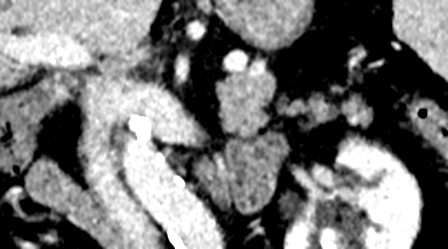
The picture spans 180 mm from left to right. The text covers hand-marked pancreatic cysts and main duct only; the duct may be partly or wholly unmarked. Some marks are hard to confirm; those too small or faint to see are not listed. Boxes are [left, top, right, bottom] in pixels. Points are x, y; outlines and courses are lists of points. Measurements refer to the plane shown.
Abdominal CT after intravenous contrast, coronal reformat, 3 mm slab, field of view limited to the pancreatic region, soft-tissue window.
This plane does not pass through a cyst. The main pancreatic duct is cut across, about 3 mm wide. Main duct: (241, 103).